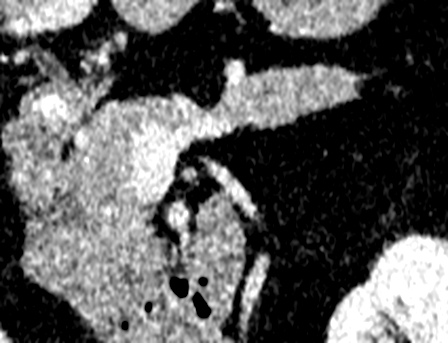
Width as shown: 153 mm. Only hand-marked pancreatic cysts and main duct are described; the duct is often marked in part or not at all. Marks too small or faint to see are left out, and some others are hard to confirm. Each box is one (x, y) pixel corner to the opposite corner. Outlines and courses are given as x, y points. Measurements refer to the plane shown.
CT of the pancreas, coronal reformatted image, abdominal window (level 50, width 300 HU).
There is a pancreatic cyst, measuring about 1.3 x 1.0 cm on this plane. Its attenuation is about 35 HU; the surrounding tissue measures about 85 HU. Cyst: (56, 195) to (82, 228).